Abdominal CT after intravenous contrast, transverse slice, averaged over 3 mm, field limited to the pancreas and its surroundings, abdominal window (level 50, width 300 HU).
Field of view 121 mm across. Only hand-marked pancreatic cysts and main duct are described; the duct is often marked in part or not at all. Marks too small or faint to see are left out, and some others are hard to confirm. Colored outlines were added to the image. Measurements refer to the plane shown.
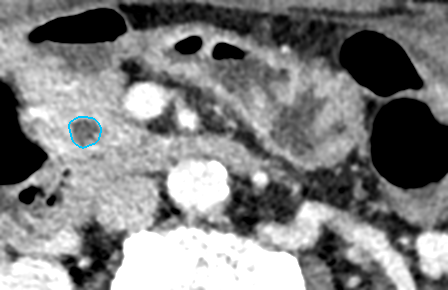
On this image: The blue outline marks a pancreatic cyst. A cystic lesion is seen in the pancreas; it measures about 9 by 8 mm here. Its attenuation is about 30 HU; the surrounding tissue measures about 130 HU.
Conclusion: Pancreatic cystic lesion.